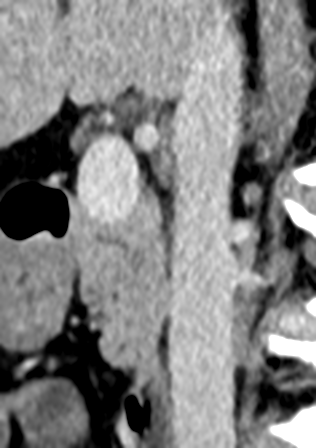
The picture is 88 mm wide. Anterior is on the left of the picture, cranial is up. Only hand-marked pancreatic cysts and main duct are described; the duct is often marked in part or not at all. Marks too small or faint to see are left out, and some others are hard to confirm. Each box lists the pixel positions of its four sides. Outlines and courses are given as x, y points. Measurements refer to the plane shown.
Contrast-enhanced CT of the pancreas, sagittal reformatted image, 2 mm thick, field of view limited to the pancreatic region, window level 50, width 250 HU.
No pancreatic cyst is seen on this plane. The main pancreatic duct meets this plane in two places, about 3 mm wide. Course of the first duct segment: (99, 237) (124, 246). Second duct segment at (135, 259).